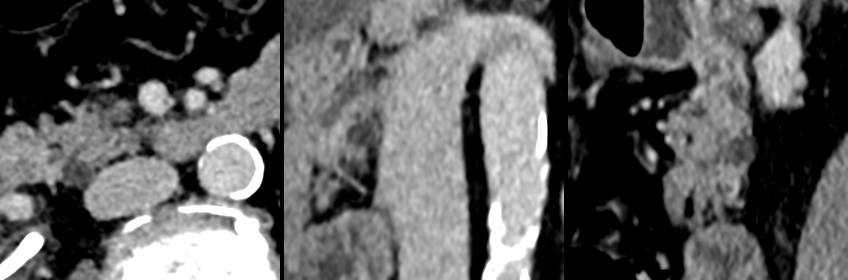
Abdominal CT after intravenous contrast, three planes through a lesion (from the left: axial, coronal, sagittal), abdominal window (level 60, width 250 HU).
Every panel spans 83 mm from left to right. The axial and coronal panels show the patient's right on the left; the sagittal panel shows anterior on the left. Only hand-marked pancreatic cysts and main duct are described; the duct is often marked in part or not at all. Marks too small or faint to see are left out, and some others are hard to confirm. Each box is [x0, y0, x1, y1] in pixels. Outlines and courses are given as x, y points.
Description: The three planes cross in a pancreatic cyst. On these planes it measures about 9 mm transverse, 8 mm anteroposterior and 7 mm craniocaudal. It measures about 10 HU. Cyst on the axial panel: [62, 162, 90, 186]. Cyst on the coronal panel at [345, 124, 374, 148]. Cyst on the sagittal panel: [729, 139, 754, 163].
Conclusion: 9 mm cyst in the pancreas.